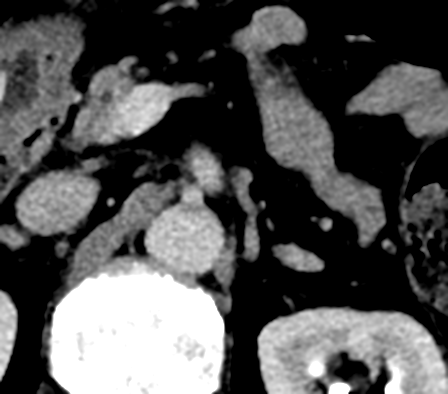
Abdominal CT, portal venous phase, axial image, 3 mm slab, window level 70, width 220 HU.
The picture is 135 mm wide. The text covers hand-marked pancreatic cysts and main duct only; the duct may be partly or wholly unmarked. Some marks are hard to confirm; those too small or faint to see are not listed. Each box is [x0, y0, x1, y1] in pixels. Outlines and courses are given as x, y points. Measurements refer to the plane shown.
No pancreatic cyst is seen on this slice. The main pancreatic duct is cut across, about 3 mm in caliber. Main duct at (106, 96).